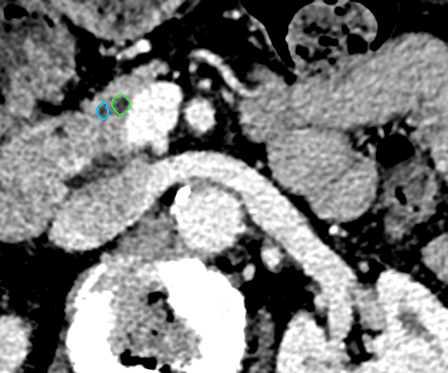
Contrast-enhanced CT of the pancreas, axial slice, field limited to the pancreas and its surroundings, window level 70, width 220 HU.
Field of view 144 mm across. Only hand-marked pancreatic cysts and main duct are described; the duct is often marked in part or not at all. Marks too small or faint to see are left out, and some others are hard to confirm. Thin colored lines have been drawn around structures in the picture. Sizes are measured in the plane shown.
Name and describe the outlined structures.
The green outline marks a pancreatic cyst. The blue outline marks the main pancreatic duct. Pancreatic cyst, about 6 by 5 mm in this plane. The main duct crosses this plane, about 3 mm in diameter.